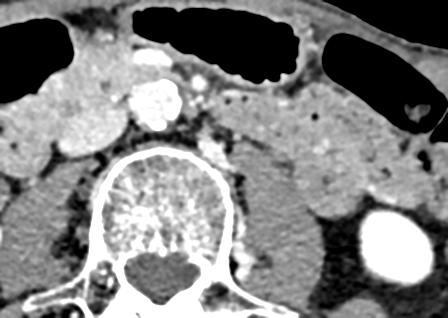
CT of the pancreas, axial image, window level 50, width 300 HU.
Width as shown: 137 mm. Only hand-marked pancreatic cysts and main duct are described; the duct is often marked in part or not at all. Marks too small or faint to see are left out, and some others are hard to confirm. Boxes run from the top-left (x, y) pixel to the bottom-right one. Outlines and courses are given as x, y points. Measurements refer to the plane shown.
The main duct crosses this plane, about 3 mm in diameter. Main duct at (104, 85).